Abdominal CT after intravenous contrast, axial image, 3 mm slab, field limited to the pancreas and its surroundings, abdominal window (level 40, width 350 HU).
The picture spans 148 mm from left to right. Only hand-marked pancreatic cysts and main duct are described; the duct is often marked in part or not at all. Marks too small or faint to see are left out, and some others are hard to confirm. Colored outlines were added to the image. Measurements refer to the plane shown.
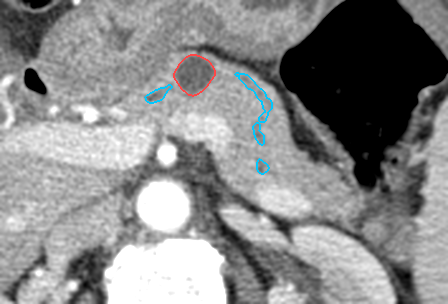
The red outline marks a pancreatic cyst. The blue outline marks the main pancreatic duct. This slice shows a cyst in the pancreas, about 1.3 x 1.2 cm. It measures about 10 HU, against about 100 HU in the tissue around it. The main duct is cut in four separate segments on this slice, about 3 mm wide.